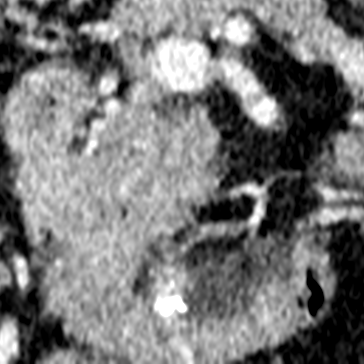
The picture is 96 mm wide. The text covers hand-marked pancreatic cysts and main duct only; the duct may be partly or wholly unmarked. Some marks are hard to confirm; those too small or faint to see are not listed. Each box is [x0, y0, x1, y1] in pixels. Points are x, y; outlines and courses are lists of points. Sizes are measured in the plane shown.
Contrast-enhanced CT of the pancreas, coronal reformat, 2 mm thick, field of view limited to the pancreatic region, soft-tissue window.
There is a pancreatic cystic lesion, measuring about 3.2 x 2.3 cm on this plane. The main duct crosses this plane, about 4 mm wide. The edge of the cyst runs through 270,232 277,232 291,252 287,265 295,274 292,278 256,288 247,299 249,312 246,317 228,318 193,315 187,312 184,288 195,264 190,260 182,259 183,255 189,250 208,246 230,249. Main duct: (122, 211).